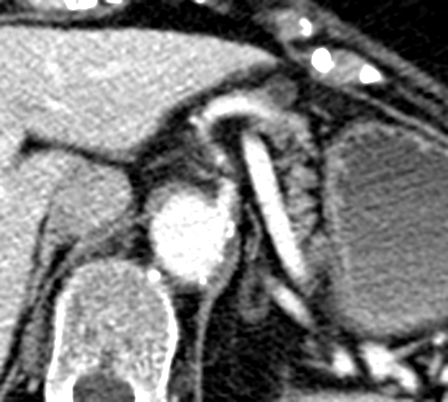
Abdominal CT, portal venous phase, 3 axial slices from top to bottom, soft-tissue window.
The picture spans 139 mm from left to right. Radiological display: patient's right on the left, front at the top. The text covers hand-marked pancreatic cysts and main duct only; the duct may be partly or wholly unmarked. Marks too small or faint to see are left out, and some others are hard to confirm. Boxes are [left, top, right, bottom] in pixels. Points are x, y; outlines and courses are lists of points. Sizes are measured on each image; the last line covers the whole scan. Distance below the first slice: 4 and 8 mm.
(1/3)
Pancreatic cystic lesion, about 10 x 8 mm in this plane. It measures about 5 HU. Position of the cyst: [266, 76, 294, 105].
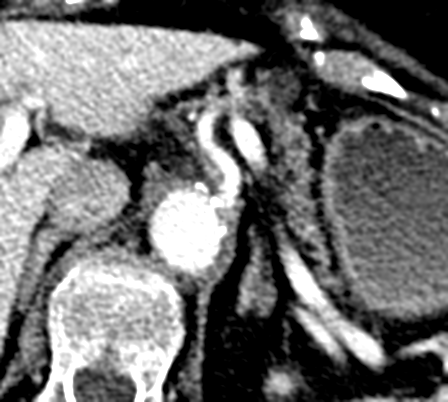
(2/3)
Pancreatic cystic lesion, about 13 by 11 mm in this plane. Its attenuation is about 5 HU. Cyst: [263, 69, 298, 109].
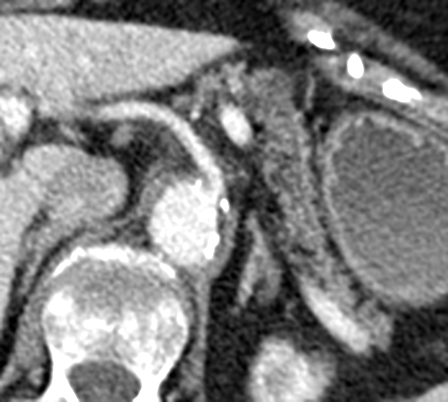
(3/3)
Pancreatic cystic lesion, about 9 by 7 mm in this plane. Cyst: [264, 73, 292, 93].
Conclusion: Pancreatic cystic lesion, up to 16 mm.